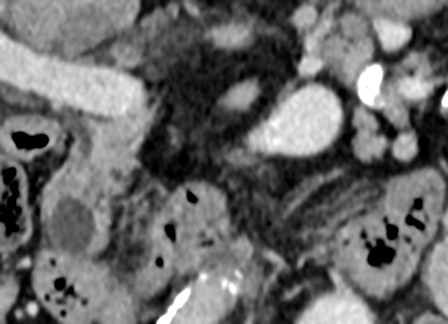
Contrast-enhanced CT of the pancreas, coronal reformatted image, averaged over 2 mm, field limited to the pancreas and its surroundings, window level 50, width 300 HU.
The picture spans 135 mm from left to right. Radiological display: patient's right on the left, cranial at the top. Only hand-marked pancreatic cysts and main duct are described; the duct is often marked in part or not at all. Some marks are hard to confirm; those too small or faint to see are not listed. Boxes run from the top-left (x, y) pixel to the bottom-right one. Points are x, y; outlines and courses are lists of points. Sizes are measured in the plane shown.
On this image: A cyst is seen in the pancreas; it measures about 18 x 14 mm here. Its attenuation is about 5 HU; the surrounding tissue measures about 65 HU. Outline of the cyst: 64,199 79,201 90,209 93,214 95,234 88,249 82,254 74,254 68,251 59,250 58,242 51,236 49,230 52,212 59,201.
IMPRESSION: Pancreatic cyst, up to 18 mm.